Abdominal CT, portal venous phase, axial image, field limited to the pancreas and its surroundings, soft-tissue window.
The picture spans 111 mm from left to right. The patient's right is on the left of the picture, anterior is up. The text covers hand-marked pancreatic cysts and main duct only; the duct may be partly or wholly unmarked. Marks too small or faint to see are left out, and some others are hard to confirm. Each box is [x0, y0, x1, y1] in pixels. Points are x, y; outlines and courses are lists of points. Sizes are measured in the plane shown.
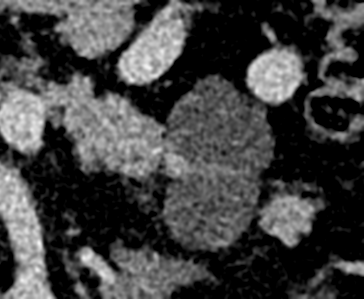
- Cysts: This slice shows a cystic lesion in the pancreas, about 53 by 31 mm.
- Measurements: It measures about 5 HU.
- Position: The edge of the cyst runs through 210,76 217,76 230,83 249,101 256,103 269,125 273,139 272,155 256,173 258,185 250,193 254,211 244,229 224,248 188,246 173,238 169,233 163,215 166,189 193,164 179,152 171,141 167,132 169,116 181,97 198,82.
- Impression: Pancreatic cystic lesion, up to 53 mm.